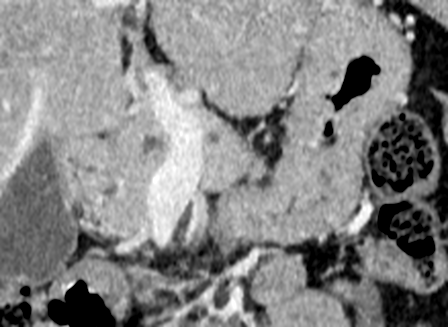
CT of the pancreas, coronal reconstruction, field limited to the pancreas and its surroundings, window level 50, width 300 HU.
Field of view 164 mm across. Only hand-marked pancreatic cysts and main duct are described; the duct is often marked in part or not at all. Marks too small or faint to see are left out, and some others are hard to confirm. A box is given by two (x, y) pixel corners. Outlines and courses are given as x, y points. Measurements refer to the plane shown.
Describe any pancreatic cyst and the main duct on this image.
No pancreatic cyst is seen on this plane. The main pancreatic duct meets this plane in two places, 3 to 5 mm in caliber. Position of the first duct segment: (149, 142). Second duct segment at (214, 137).